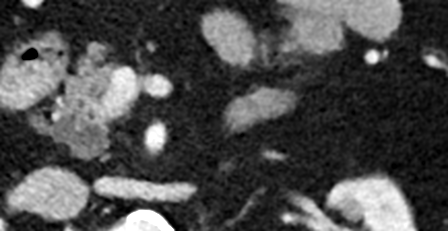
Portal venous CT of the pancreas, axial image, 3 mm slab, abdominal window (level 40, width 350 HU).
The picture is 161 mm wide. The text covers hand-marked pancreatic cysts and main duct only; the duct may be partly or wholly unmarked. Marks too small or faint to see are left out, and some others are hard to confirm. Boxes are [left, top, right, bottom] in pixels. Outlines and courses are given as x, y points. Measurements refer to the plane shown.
There is a pancreatic cystic lesion, measuring about 19 x 9 mm on this slice. It measures about 15 HU. The main pancreatic duct is cut across, about 2 mm in diameter. The edge of the cyst runs through 62,120 71,120 77,128 80,128 86,124 97,125 102,132 100,151 96,153 92,152 83,146 77,146 69,140 58,135 54,131 54,128 56,124. Main duct: (93, 87).